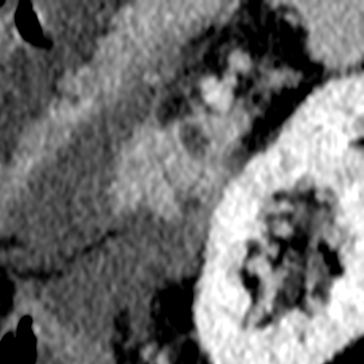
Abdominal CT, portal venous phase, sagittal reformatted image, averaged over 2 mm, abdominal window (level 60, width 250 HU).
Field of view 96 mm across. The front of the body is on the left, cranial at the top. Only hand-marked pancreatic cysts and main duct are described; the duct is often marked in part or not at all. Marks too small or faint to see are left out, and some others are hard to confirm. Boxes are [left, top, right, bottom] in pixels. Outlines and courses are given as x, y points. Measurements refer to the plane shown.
- Cysts: Pancreatic cystic lesion, about 10 x 7 mm in this plane.
- Measurements: Its attenuation is about 10 HU; the surrounding tissue measures about 80 HU.
- Position: Outline of the cyst: 190,124 197,126 208,139 208,144 202,157 191,154 182,142 181,130 184,126.
- Impression: Pancreatic cystic lesion.